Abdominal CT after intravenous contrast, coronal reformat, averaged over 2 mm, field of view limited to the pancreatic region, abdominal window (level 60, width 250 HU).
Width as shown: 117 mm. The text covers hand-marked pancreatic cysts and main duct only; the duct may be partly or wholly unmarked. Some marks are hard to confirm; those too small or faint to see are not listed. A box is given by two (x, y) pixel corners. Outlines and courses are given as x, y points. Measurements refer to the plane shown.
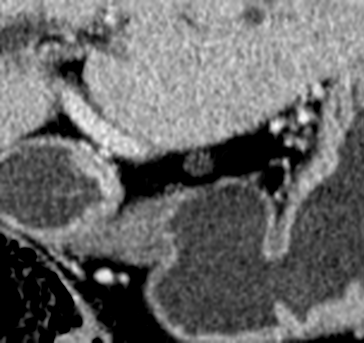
Findings: Pancreatic cystic lesion, about 10 by 6 mm in this plane. Outline of the cyst: (195, 154) (202, 154) (211, 158) (213, 161) (212, 166) (201, 171) (195, 171) (187, 167) (185, 165) (185, 158) (189, 155).
Conclusion: Cystic lesion in the pancreas.